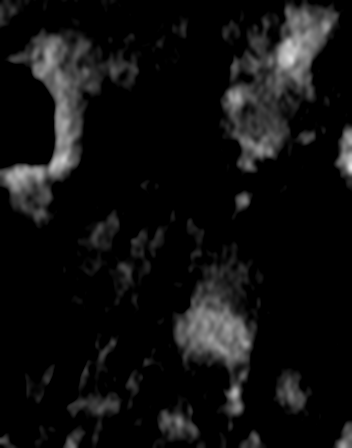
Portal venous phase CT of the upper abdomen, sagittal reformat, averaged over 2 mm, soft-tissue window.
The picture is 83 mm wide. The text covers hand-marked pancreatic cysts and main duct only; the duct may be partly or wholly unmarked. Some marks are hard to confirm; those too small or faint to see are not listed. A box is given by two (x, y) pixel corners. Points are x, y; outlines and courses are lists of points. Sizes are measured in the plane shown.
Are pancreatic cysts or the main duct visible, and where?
This plane shows a cystic lesion in the pancreas, about 18 by 15 mm. Its attenuation is about 5 HU. Position of the cyst: (235, 68)-(298, 143).